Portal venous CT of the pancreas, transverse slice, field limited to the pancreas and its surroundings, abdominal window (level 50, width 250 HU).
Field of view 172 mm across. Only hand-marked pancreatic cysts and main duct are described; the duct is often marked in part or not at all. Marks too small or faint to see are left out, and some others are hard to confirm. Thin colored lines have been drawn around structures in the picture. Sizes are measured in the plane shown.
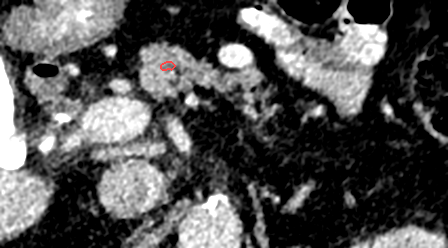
The red outline marks the main pancreatic duct. This slice does not pass through a cyst. The main pancreatic duct is cut across, about 2 mm wide.